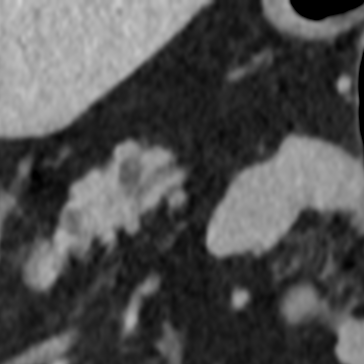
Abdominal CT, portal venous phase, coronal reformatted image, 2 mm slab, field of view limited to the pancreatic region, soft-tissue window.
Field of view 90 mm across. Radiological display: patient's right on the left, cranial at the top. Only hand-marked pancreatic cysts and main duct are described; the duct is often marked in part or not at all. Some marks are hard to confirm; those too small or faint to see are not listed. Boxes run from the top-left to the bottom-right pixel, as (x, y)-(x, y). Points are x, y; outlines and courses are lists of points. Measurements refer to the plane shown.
{"cysts": "Two pancreatic cysts are seen on this plane. They are listed from left to right on the picture. The first measures about 8 x 5 mm. The second measures about 11 by 6 mm.", "measurements": "The second measures about 0 HU.", "main duct": "The main duct crosses this plane, about 3 mm in caliber.", "position": "First cyst at (62, 211)-(83, 237). Second cyst: (118, 152)-(142, 193). Main duct at (155, 176).", "impression": "Two cystic lesions of the pancreas on this image. Main pancreatic duct up to about 3 mm in this view."}